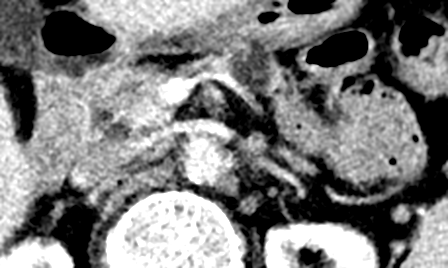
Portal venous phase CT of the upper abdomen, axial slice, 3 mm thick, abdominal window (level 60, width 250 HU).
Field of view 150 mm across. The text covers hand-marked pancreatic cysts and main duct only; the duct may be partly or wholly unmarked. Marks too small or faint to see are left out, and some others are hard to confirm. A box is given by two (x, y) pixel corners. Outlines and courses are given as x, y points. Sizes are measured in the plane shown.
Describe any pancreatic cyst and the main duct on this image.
There are two pancreatic cysts in view. They are listed from left to right on the picture. The first measures about 8 by 7 mm. The second is about 1.6 x 1.4 cm. The attenuation of the first is about 25 HU. The first lies about 10 mm from the main duct. The attenuation of the second is about 10 HU. The main pancreatic duct is cut across, about 2 mm wide. First cyst at (106, 121)-(129, 140). Position of the second cyst: (231, 48)-(270, 93). Main duct: (133, 86).